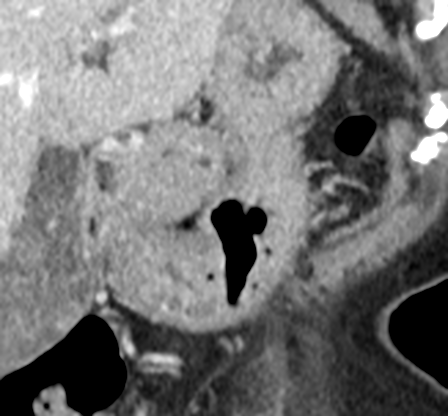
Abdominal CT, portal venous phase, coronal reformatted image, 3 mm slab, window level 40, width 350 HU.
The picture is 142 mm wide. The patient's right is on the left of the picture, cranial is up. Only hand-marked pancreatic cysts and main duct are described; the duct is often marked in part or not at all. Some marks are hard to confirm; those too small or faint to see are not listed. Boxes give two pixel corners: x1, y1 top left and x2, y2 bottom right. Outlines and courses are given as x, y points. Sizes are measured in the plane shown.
{"cysts": "This plane does not pass through a cyst.", "main duct": "The main pancreatic duct meets this plane in two places, about 4 mm wide.", "position": "First duct segment: (167, 152). Second duct segment at (204, 162).", "impression": "Main duct up to about 4 mm wide where seen."}